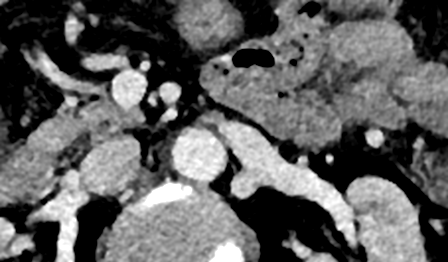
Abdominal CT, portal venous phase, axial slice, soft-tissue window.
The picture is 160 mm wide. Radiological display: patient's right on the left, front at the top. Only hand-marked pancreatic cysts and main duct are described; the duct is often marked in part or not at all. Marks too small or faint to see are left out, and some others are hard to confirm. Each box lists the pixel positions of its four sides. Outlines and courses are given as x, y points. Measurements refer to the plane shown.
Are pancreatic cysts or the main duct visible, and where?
This slice does not pass through a cyst. The main duct crosses this plane, about 3 mm in diameter. Main duct: (105, 123).